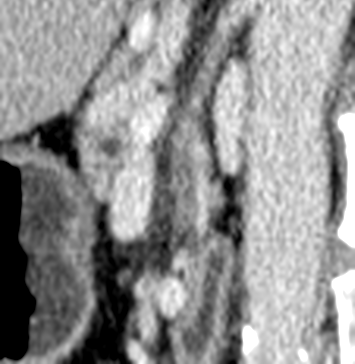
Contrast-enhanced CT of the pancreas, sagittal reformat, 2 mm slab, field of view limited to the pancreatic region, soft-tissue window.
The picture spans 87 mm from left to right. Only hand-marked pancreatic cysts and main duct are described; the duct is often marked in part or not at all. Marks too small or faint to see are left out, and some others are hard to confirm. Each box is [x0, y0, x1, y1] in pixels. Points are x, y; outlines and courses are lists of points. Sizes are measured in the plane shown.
{"cysts": "Pancreatic cyst, about 5 mm in this plane.", "main duct": "The main duct crosses this plane, about 4 mm wide.", "position": "Position of the cyst: (173, 130). Main duct at (110, 147).", "impression": "Pancreatic cyst. Main pancreatic duct up to about 4 mm in this view."}